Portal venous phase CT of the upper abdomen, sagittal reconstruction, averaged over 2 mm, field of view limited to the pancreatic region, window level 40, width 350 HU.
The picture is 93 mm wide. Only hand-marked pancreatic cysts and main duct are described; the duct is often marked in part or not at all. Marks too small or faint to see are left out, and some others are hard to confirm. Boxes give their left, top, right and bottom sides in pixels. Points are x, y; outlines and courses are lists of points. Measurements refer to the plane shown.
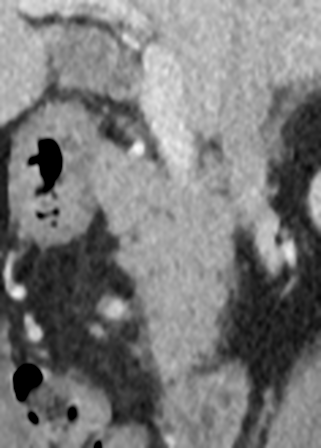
{"cysts": "No pancreatic cyst is seen on this plane.", "main duct": "The main duct is cut in two separate segments on this plane, about 3 mm in caliber.", "position": "First duct segment at (156, 210). Second duct segment: (219, 274).", "impression": "Main pancreatic duct up to about 3 mm in this view."}